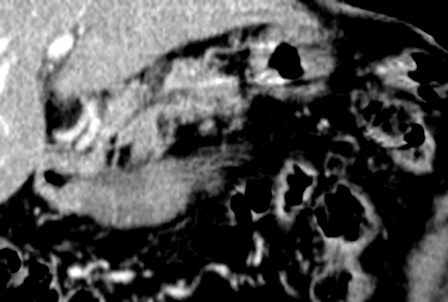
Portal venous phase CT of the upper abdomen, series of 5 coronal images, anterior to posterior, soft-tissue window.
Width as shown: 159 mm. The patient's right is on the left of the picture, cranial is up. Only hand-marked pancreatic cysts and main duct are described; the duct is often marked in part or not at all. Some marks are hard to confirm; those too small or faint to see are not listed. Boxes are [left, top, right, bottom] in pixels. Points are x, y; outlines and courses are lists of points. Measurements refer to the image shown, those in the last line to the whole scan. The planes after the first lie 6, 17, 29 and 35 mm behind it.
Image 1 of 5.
A cyst is seen in the pancreas; it measures about 13 by 8 mm here. It comes within 1 mm of the main duct here. The main duct is cut in four separate segments on this plane, about 3 mm in caliber. Cyst at [148, 67, 172, 103]. Position of the first duct segment: (127, 122). Course of the second duct segment: 135,114 148,103. Third duct segment: (184, 93). Fourth duct segment: (218, 102).
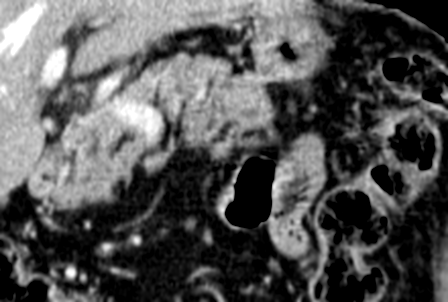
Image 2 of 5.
This plane does not pass through a cyst. The main duct crosses this plane, about 2 mm wide. Position of the main duct: (246, 114).
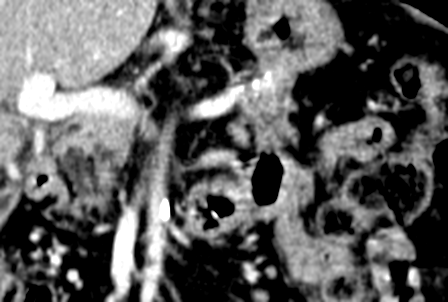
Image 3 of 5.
This plane shows a cyst in the pancreas, about 14 x 10 mm. Its attenuation is about 10 HU. The main pancreatic duct is cut across, about 3 mm in diameter. Cyst: [61, 158, 90, 193]. Position of the main duct: (280, 110).
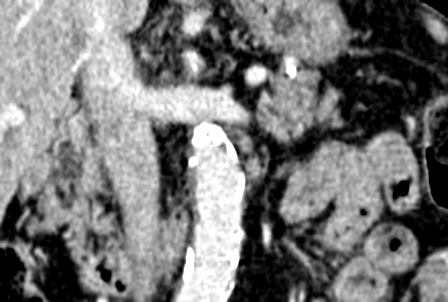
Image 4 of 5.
A cyst is seen in the pancreas; it measures about 11 x 8 mm here. The main pancreatic duct is cut across, about 2 mm wide. Position of the cyst: [57, 155, 80, 183]. Main duct at (300, 99).
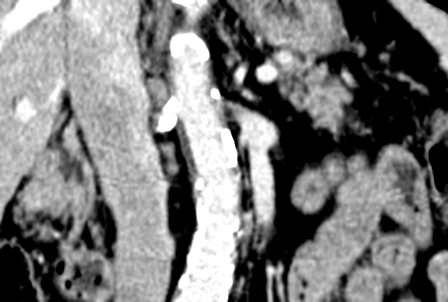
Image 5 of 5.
Pancreatic cyst, about 11 x 7 mm in this plane. Cyst: [60, 155, 81, 181].
Conclusion: Three pancreatic cysts; the largest measures up to 18 mm. The main duct measures up to about 3 mm.